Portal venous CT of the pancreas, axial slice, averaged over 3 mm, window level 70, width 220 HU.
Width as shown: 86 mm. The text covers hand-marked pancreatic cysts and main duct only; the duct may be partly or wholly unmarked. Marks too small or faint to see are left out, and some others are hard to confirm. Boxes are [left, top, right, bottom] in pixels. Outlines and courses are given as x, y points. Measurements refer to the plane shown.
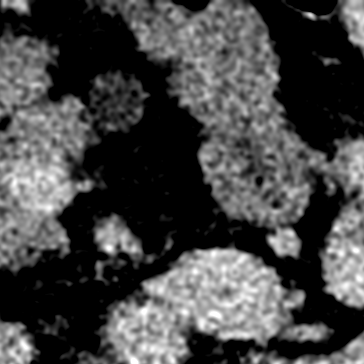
- Cysts: A cyst is seen in the pancreas; it measures about 14 by 12 mm here.
- Measurements: It measures about 0 HU.
- Position: Outline of the cyst: 115,71 130,75 137,84 141,95 140,103 124,126 101,123 94,117 90,107 90,98 94,88 105,74.
- Impression: Cyst in the pancreas.